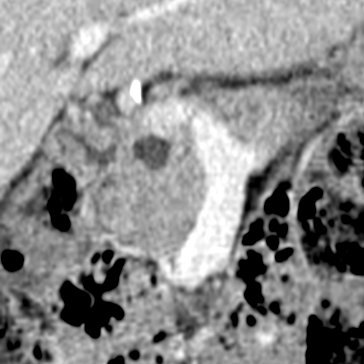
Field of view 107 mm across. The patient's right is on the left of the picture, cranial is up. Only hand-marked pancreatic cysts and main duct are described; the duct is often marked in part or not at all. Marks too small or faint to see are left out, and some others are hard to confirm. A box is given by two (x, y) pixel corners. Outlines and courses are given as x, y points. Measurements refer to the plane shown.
Portal venous phase CT of the upper abdomen, coronal reformatted image, averaged over 2 mm, field of view limited to the pancreatic region, soft-tissue window.
FINDINGS: This plane shows a cystic lesion in the pancreas, about 12 by 10 mm. Its attenuation is about 15 HU; the surrounding tissue measures about 90 HU. The main duct crosses this plane, about 3 mm wide. Position of the cyst: (132, 135)-(170, 172). Position of the main duct: (253, 109).
Summary: Pancreatic cystic lesion. Main duct up to about 3 mm wide where seen.